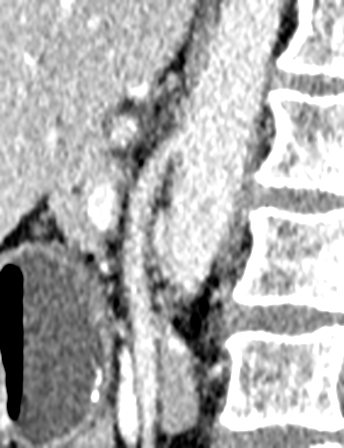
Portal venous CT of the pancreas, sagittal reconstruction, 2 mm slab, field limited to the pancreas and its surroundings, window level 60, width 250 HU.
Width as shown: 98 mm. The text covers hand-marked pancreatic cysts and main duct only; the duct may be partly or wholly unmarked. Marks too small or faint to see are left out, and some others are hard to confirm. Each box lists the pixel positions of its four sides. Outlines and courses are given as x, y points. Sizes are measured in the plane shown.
FINDINGS: No pancreatic cyst is seen on this plane. The main duct crosses this plane, about 3 mm in diameter. Position of the main duct: (76, 189).
Summary: Main duct up to about 3 mm wide where seen.